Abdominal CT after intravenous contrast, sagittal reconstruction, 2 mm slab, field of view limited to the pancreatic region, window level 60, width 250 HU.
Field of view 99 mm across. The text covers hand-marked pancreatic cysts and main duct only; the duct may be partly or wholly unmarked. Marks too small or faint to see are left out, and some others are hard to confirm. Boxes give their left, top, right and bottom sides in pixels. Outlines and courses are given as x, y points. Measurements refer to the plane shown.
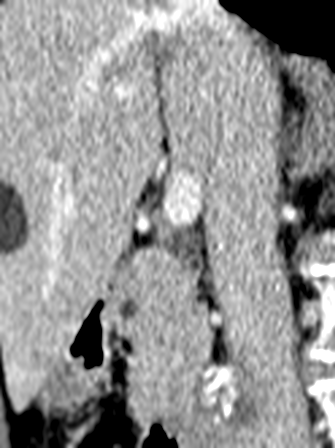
FINDINGS: There is a pancreatic cystic lesion, measuring about 8 by 6 mm on this plane. Outline of the cyst: (127, 292) (135, 302) (137, 308) (132, 316) (123, 318) (118, 313) (118, 308).
Conclusion: Pancreatic cystic lesion, up to 8 mm.